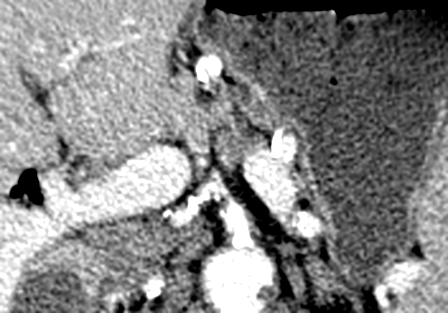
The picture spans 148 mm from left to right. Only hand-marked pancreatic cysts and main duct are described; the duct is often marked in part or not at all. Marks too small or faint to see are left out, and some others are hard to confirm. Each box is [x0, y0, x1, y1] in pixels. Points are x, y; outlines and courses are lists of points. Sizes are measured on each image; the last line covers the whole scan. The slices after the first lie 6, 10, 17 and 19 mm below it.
CT of the pancreas, 5 axial slices from top to bottom, soft-tissue window.
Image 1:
There is a pancreatic cyst, measuring about 7 x 6 mm on this slice. Position of the cyst: [197, 88, 216, 104].
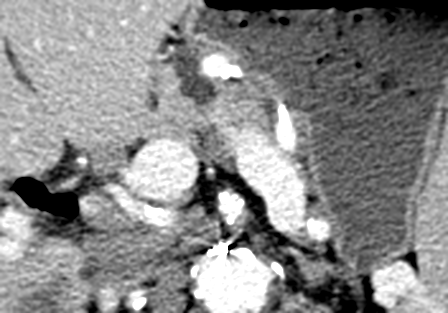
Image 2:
Pancreatic cyst, about 20 x 10 mm in this plane. Cyst at [174, 48, 217, 105].
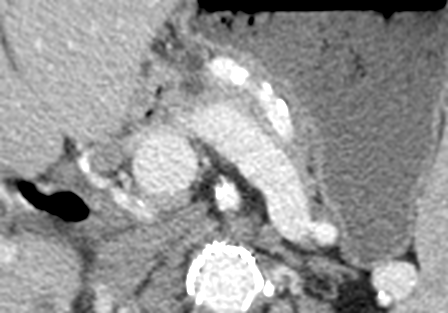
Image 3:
Pancreatic cyst, about 16 x 9 mm in this plane. Its attenuation is about 25 HU; the surrounding tissue measures about 95 HU. Position of the cyst: [177, 51, 205, 97].
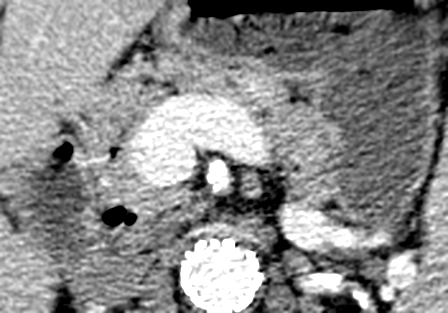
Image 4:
A cyst is seen in the pancreas; it measures about 5 mm here. The main pancreatic duct is cut across, about 3 mm in caliber. Cyst at [139, 74, 153, 85]. Main duct at (232, 84).
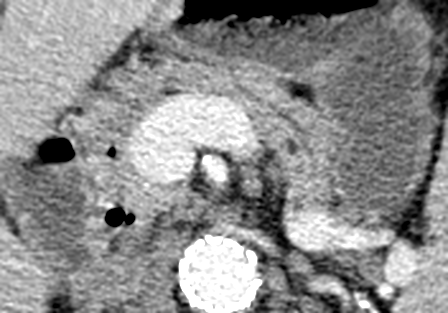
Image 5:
Pancreatic cyst, about 6 by 4 mm in this plane. The main pancreatic duct meets this plane in two places, about 3 mm wide. Position of the cyst: [286, 138, 297, 153]. The first duct segment runs through 238,87 260,101. The second duct segment runs through 270,105 292,122 309,151.
Conclusion: The largest cyst measures up to 23 mm.